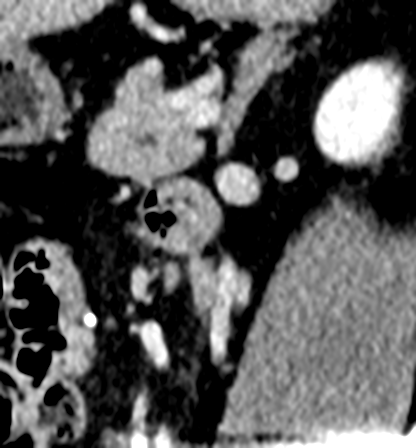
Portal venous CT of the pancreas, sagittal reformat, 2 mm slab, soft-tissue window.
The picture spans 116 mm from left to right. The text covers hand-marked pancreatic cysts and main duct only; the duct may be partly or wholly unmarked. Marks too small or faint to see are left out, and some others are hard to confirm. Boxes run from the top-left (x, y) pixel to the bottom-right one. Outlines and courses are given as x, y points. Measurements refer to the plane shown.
Findings: No pancreatic cyst is seen on this plane. The main duct crosses this plane, about 3 mm in diameter. Position of the main duct: (149, 138).
Impression: Main duct up to about 3 mm wide where seen.